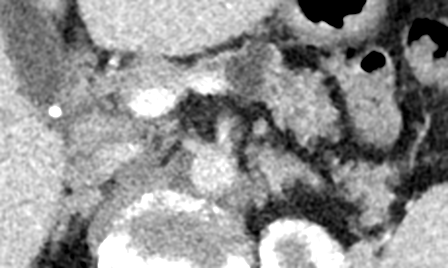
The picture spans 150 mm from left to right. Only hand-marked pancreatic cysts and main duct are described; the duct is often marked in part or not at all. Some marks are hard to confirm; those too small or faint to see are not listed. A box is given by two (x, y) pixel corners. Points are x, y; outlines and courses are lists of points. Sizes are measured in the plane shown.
Abdominal CT after intravenous contrast, axial slice, 3 mm thick, field of view limited to the pancreatic region, window level 40, width 350 HU.
On this image: A cystic lesion is seen in the pancreas; it measures about 18 by 14 mm here. Its attenuation is about 10 HU. The main duct is cut in two separate segments on this slice, about 3 mm wide. Cyst: (225, 45)-(272, 95). Position of the first duct segment: (212, 66). The second duct segment runs through (274, 73) (287, 82).
Summary: Pancreatic cystic lesion. Main pancreatic duct up to about 3 mm in this view.